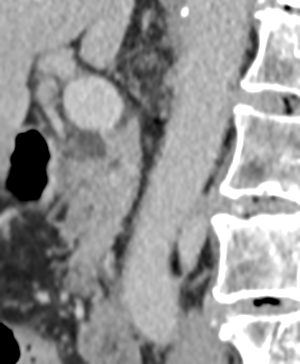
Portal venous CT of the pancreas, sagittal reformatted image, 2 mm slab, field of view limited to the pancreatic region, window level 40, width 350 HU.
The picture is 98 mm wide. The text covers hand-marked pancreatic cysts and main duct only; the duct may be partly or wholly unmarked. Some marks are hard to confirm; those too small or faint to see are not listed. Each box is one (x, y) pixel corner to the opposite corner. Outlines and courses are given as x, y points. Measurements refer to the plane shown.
Description: Two pancreatic cystic lesions are seen on this plane. They are listed from left to right on the picture. The first is about 1.4 x 1.0 cm. The second measures about 6 x 5 mm. The first measures about 10 HU, against about 80 HU in the tissue around it. The main pancreatic duct is cut across, about 3 mm in diameter. The edge of the first cyst runs through 74,128 93,129 105,145 104,156 94,160 81,157 75,153 72,149 73,138 71,135 71,131. Second cyst: (101, 338) to (116, 354). Main duct: (113, 166).
Conclusion: Two pancreatic cysts in this view. Main pancreatic duct up to about 3 mm in this view.